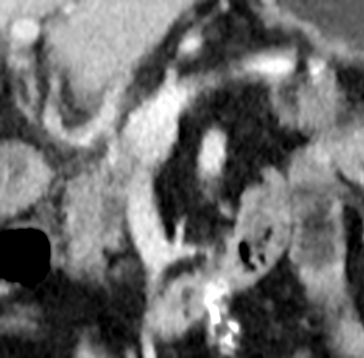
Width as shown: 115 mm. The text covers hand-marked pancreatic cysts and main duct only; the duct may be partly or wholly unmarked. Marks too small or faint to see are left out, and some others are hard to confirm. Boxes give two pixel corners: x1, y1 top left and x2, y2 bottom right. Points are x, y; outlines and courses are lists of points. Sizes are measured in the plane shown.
Contrast-enhanced CT of the pancreas, coronal reformatted image, averaged over 3 mm, field of view limited to the pancreatic region, soft-tissue window.
- Main duct: The main pancreatic duct is cut across, about 3 mm in caliber.
- Position: Position of the main duct: (109, 180).
- Impression: Main pancreatic duct up to about 3 mm in this view.